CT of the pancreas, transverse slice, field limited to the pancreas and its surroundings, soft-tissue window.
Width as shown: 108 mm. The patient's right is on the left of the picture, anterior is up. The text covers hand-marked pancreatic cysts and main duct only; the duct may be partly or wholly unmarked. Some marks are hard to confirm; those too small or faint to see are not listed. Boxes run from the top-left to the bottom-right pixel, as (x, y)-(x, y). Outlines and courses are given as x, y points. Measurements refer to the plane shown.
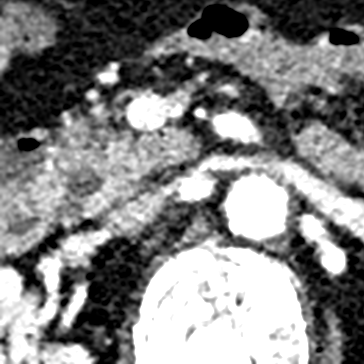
- Cysts: This slice shows a cyst in the pancreas, about 10 x 7 mm.
- Measurements: Its attenuation is about 0 HU; the surrounding tissue measures about 110 HU.
- Position: Outline of the cyst: (86, 171) (92, 172) (97, 177) (98, 187) (92, 193) (74, 195) (67, 188) (67, 182) (71, 177).
- Impression: 10 mm cyst in the pancreas.